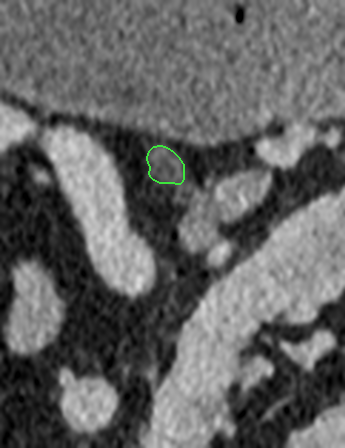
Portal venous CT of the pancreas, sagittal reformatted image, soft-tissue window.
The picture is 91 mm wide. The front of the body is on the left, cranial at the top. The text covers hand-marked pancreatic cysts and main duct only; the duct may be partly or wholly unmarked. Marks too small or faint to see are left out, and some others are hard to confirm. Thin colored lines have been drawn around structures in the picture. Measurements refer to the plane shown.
{"outlines": "The green outline marks a pancreatic cyst.", "cysts": "This plane shows a cystic lesion in the pancreas, about 12 x 9 mm.", "impression": "Pancreatic cystic lesion."}